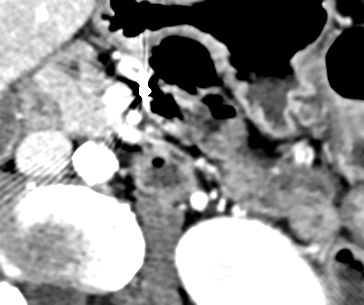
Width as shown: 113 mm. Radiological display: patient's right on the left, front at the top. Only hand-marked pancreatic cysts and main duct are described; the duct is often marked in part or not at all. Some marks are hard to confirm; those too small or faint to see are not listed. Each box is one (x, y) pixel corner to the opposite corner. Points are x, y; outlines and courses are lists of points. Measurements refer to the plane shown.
Portal venous CT of the pancreas, axial image, 3 mm thick, abdominal window (level 60, width 250 HU).
- Cysts: There is a pancreatic cyst, measuring about 7 x 5 mm on this slice.
- Position: Cyst: (58, 61) to (78, 76).
- Impression: Cyst in the pancreas.